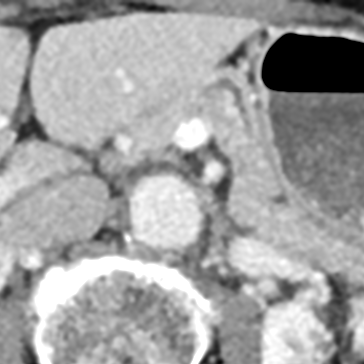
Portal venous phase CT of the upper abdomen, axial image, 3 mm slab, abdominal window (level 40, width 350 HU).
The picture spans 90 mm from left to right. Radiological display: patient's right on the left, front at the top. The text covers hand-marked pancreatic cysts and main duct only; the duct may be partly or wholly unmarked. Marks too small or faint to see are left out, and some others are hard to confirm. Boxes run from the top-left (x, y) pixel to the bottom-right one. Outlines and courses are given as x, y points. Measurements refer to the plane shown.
Description: The main pancreatic duct runs in this plane for about 13 mm, about 4 mm wide. Course of the main duct: 208,88 242,109.
Conclusion: Main pancreatic duct up to about 4 mm in this view.